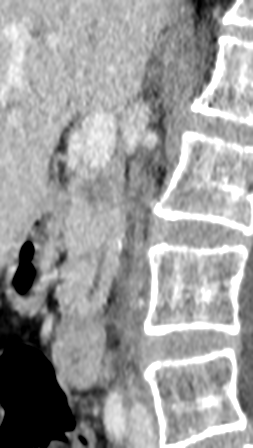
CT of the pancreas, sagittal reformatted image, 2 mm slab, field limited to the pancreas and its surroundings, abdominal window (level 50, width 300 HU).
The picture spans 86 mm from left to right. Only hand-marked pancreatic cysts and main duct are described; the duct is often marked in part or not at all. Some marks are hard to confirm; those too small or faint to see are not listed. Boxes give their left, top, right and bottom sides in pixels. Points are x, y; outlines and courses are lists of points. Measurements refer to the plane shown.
No pancreatic cyst is seen on this plane. A 20 mm stretch of the main pancreatic duct lies in the plane, about 2 mm in diameter. Course of the main duct: (90, 296) (96, 281) (101, 256).